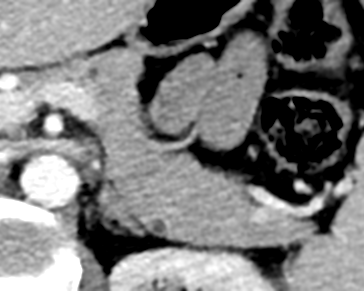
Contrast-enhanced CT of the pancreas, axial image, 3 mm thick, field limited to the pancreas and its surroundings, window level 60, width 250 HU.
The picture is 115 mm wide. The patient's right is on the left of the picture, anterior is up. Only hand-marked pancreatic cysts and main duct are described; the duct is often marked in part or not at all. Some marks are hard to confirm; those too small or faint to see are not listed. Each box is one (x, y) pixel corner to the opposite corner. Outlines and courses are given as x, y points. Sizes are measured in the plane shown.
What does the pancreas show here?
This slice shows a cystic lesion in the pancreas, about 4 mm. The main pancreatic duct is cut across, about 3 mm in caliber. Cyst: (158, 225). Main duct at (93, 72).